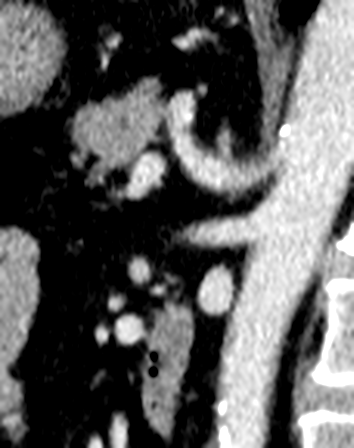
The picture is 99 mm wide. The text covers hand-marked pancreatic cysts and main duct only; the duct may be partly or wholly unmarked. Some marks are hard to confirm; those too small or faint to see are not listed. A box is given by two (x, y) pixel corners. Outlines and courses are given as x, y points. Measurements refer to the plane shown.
Portal venous phase CT of the upper abdomen, sagittal reformat, 3 mm thick, field of view limited to the pancreatic region, abdominal window (level 50, width 250 HU).
FINDINGS: No pancreatic cyst is seen on this plane. The main duct crosses this plane, about 3 mm in diameter. Position of the main duct: (122, 120).
Conclusion: Main duct up to about 3 mm wide where seen.